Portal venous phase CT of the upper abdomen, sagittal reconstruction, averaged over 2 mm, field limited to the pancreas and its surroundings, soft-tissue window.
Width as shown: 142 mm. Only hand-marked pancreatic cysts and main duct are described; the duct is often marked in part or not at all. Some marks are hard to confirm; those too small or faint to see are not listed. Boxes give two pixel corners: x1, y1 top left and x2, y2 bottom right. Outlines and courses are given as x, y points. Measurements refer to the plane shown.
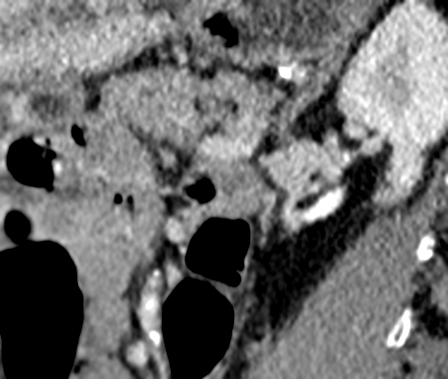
- Cysts: This plane does not pass through a cyst.
- Main duct: The main pancreatic duct is cut across, about 4 mm wide.
- Position: Position of the main duct: (144, 93).
- Impression: Main pancreatic duct up to about 4 mm in this view.